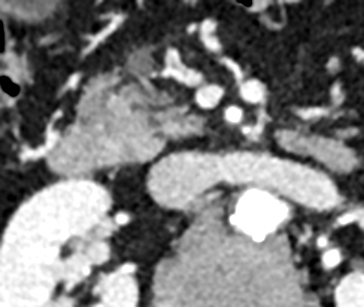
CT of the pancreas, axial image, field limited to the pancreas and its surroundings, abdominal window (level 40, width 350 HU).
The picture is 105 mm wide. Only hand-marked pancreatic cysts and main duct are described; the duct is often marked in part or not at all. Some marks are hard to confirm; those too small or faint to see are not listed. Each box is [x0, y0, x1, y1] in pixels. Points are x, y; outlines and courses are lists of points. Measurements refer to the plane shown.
FINDINGS: A cyst is seen in the pancreas; it measures about 10 x 8 mm here. Its attenuation is about 25 HU. Cyst at [128, 44, 153, 76].
Summary: Cyst in the pancreas.